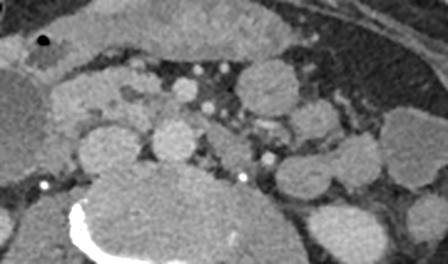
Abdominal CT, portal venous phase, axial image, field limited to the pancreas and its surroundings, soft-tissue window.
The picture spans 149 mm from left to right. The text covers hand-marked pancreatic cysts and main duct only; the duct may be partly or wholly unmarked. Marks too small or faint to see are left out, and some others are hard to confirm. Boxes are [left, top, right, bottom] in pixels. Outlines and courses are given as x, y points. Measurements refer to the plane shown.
FINDINGS: Pancreatic cystic lesion, about 12 x 6 mm in this plane. The main pancreatic duct is cut across, about 3 mm in diameter. Position of the cyst: [120, 86, 155, 105]. Position of the main duct: (112, 103).
Impression: Pancreatic cystic lesion. Main pancreatic duct up to about 3 mm in this view.